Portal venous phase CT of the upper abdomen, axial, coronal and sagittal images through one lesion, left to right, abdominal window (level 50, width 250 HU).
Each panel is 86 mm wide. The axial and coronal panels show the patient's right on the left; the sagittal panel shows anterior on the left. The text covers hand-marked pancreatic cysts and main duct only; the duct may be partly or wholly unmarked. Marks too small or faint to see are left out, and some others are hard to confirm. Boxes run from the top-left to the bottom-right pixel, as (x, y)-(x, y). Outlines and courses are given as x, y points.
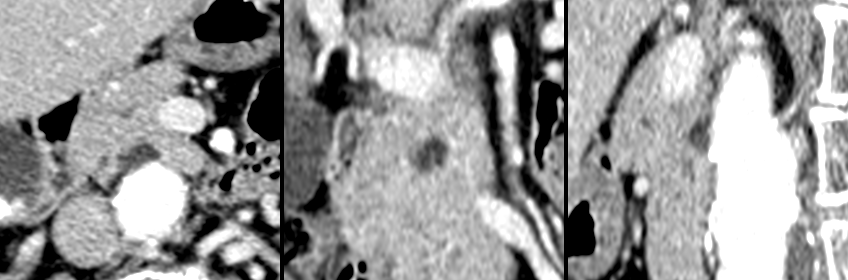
Pancreatic cyst, seen in three planes. On these planes it measures about 12 mm transverse, 8 mm anteroposterior and 11 mm craniocaudal. Its attenuation is about 5 HU; the surrounding tissue measures about 105 HU. The main duct can be seen on the sagittal panel, about 2 mm wide. Outline of the cyst on the axial panel: (142, 142) (149, 143) (157, 151) (158, 157) (140, 164) (129, 163) (121, 159) (129, 148) (139, 145). Outline of the cyst on the coronal panel: (432, 138) (437, 139) (446, 148) (444, 160) (443, 163) (434, 165) (425, 173) (421, 173) (411, 164) (411, 156). Outline of the cyst on the sagittal panel: (701, 119) (706, 119) (709, 135) (707, 147) (703, 151) (697, 149) (684, 135).